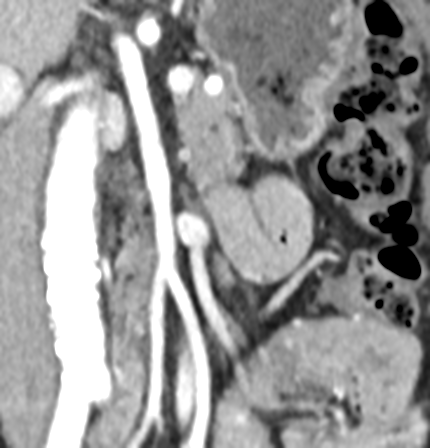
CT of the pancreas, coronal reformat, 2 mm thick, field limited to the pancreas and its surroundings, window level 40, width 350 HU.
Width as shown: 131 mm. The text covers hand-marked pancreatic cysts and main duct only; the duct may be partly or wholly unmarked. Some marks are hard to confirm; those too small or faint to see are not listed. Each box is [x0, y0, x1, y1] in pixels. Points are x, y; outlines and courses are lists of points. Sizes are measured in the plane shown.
- Main duct: The main duct crosses this plane, about 3 mm wide.
- Position: Position of the main duct: (214, 128).
- Impression: Main duct up to about 3 mm wide where seen.